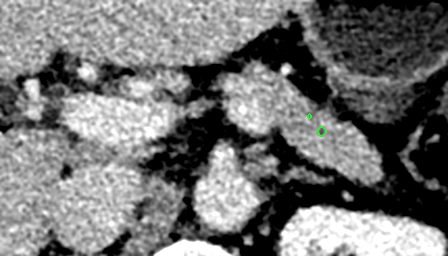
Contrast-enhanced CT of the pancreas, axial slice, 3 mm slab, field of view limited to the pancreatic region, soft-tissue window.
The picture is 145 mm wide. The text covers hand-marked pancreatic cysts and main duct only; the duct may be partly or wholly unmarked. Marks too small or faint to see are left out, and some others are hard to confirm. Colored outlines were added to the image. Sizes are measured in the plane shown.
Findings: The structure outlined in green is the main pancreatic duct. This slice does not pass through a cyst. The main duct crosses this plane, about 2 mm in caliber.
Impression: Main pancreatic duct up to about 2 mm in this view.